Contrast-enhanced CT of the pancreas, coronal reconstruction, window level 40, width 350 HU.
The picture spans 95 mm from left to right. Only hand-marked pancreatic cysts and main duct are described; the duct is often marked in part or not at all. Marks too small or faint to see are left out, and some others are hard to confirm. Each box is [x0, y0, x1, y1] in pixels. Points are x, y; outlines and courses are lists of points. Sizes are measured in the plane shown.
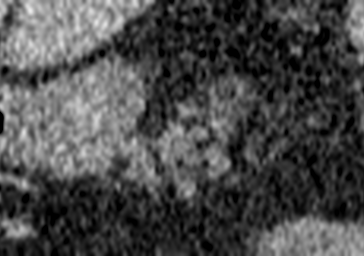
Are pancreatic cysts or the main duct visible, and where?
Pancreatic cyst, about 11 by 10 mm in this plane. Its attenuation is about -15 HU. Cyst at [209, 81, 248, 117].